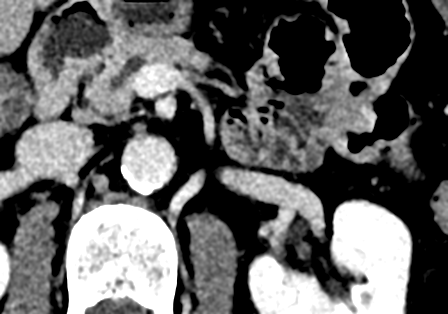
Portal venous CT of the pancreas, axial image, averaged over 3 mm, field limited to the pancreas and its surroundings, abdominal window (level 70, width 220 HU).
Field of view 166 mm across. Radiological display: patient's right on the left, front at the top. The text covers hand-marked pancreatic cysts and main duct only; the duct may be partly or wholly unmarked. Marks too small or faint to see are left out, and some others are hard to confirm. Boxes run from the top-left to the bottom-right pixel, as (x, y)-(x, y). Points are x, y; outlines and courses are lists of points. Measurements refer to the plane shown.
FINDINGS: No pancreatic cyst is seen on this slice. The main pancreatic duct is cut across, about 4 mm in caliber. Main duct: (118, 80).
Impression: Main pancreatic duct up to about 4 mm in this view.